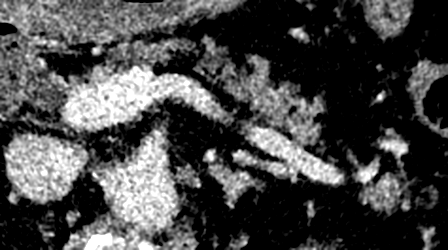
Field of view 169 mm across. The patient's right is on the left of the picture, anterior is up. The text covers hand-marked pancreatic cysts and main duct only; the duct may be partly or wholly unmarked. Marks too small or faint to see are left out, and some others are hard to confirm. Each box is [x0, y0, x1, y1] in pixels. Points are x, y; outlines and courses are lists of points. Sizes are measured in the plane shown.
CT of the pancreas, axial image, field of view limited to the pancreatic region, soft-tissue window.
A cyst is seen in the pancreas; it measures about 4 mm here. Cyst at (292, 109).